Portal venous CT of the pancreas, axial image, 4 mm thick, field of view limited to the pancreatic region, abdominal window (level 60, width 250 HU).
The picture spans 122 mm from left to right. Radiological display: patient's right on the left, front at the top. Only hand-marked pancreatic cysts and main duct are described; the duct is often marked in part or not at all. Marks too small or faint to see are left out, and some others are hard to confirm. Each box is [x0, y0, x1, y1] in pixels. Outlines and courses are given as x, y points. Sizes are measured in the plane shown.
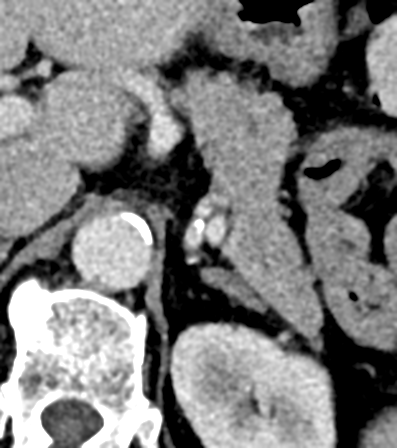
Description: The main pancreatic duct is cut across, about 3 mm wide. Main duct: (251, 123).
Impression: Main pancreatic duct up to about 3 mm in this view.